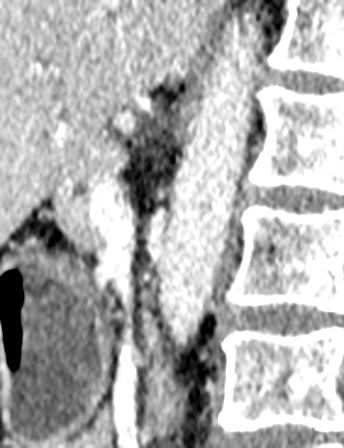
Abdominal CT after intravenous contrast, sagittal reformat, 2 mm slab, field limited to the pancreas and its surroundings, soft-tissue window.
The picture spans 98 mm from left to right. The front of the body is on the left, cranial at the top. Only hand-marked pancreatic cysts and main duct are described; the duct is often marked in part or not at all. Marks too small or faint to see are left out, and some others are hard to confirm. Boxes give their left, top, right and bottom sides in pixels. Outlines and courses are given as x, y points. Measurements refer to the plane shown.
No pancreatic cyst is seen on this plane. The main duct crosses this plane, about 3 mm in diameter. Main duct: (79, 190).